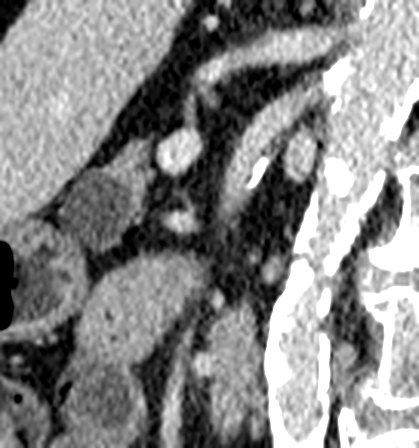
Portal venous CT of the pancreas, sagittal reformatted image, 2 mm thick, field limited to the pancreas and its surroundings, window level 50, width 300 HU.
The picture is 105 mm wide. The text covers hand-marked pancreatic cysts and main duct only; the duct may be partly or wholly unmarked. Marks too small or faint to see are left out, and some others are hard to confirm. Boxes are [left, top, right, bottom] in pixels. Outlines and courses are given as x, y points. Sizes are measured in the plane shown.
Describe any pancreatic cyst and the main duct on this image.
Pancreatic cystic lesion, about 17 by 14 mm in this plane. Its attenuation is about 10 HU. Position of the cyst: [66, 175, 131, 238].